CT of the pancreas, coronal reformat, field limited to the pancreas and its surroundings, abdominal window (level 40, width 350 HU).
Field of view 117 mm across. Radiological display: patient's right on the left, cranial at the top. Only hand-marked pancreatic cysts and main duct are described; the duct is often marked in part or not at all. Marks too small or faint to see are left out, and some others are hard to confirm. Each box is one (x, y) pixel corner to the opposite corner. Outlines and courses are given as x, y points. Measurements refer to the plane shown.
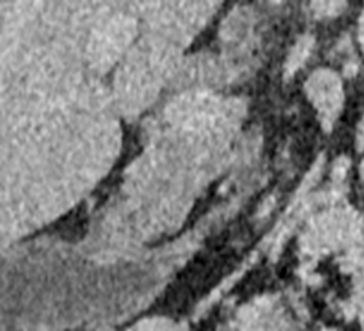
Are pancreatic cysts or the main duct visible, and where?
A cyst is seen in the pancreas; it measures about 4 mm here. Cyst at (131, 216).